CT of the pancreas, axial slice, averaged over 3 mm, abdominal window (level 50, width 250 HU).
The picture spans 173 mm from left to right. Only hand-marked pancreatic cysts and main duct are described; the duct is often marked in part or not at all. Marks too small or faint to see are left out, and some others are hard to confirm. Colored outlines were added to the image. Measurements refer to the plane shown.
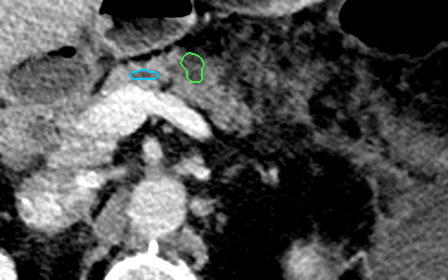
The green outline marks a pancreatic cyst. The structure outlined in blue is the main pancreatic duct. This slice shows a cystic lesion in the pancreas, about 11 x 7 mm. The main duct crosses this plane, about 4 mm wide.